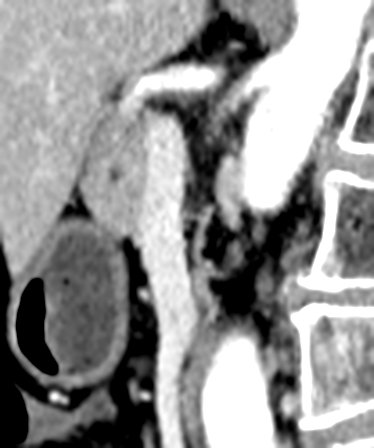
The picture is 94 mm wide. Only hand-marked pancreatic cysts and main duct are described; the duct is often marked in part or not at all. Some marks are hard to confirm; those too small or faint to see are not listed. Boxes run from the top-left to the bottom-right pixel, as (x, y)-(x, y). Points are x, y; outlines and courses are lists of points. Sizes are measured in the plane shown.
CT of the pancreas, sagittal reformatted image, 3 mm slab, field of view limited to the pancreatic region, abdominal window (level 60, width 250 HU).
Findings: The main pancreatic duct is cut across, about 3 mm in diameter. Main duct at (115, 174).
IMPRESSION: Main pancreatic duct up to about 3 mm in this view.